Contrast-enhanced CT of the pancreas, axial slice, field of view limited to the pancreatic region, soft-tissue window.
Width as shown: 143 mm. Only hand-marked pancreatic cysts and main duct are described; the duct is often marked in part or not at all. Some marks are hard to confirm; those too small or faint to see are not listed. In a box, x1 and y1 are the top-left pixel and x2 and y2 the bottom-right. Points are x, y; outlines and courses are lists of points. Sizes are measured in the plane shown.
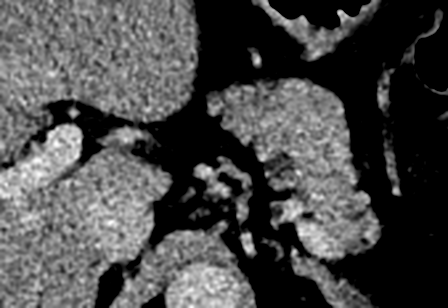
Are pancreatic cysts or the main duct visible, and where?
A cyst is seen in the pancreas; it measures about 10 mm here. It measures about 10 HU. It lies about 9 mm from the main duct. The main duct crosses this plane, about 2 mm in caliber. Outline of the cyst: 279,148 284,151 295,164 290,176 277,178 265,168 265,162 271,158. Main duct at (326, 146).